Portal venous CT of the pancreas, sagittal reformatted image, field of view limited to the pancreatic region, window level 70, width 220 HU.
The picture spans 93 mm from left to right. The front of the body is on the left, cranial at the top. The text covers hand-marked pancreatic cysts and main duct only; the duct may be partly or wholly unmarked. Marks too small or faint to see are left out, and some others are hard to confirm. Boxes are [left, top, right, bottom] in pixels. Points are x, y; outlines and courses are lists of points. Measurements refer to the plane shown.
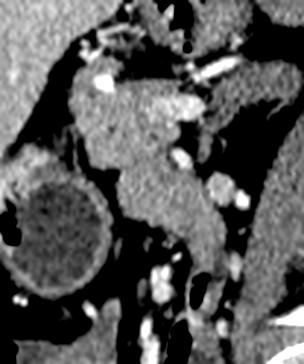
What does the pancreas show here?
Pancreatic cystic lesion, about 4 mm in this plane. The main pancreatic duct is cut across, about 3 mm in diameter. Position of the cyst: (154, 136). Position of the main duct: (111, 127).